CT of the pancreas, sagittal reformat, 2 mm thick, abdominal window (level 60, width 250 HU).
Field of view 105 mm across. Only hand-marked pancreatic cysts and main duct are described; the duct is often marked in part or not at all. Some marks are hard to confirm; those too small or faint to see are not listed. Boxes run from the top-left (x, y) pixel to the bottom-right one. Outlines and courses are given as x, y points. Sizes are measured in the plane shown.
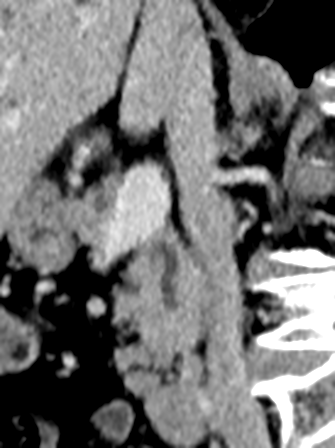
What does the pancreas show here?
This plane does not pass through a cyst. The main duct is cut in two separate segments on this plane, about 5 mm wide. First duct segment: (100, 203). Course of the second duct segment: 163,245 169,269 172,306.